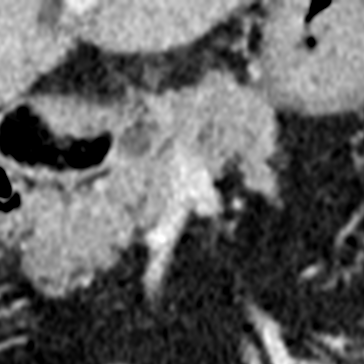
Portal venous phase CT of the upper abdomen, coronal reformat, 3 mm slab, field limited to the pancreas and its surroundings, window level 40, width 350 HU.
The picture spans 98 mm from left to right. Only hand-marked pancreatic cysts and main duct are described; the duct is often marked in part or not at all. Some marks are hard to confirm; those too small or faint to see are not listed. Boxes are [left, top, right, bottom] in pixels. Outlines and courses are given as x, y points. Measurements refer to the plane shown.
{"cysts": "A cyst is seen in the pancreas; it measures about 9 by 7 mm here.", "main duct": "The main pancreatic duct meets this plane in two places, about 3 mm wide.", "position": "The edge of the cyst runs through 137,124 142,124 146,128 144,136 146,147 142,153 133,154 123,146 121,138 124,133. Course of the first duct segment: 161,152 172,137. Position of the second duct segment: (251, 136).", "impression": "Pancreatic cyst. Main pancreatic duct up to about 3 mm in this view."}